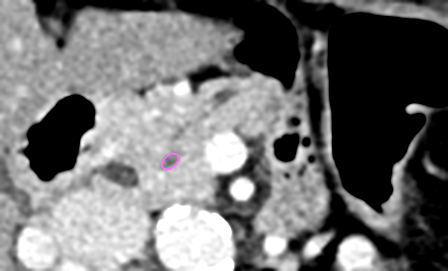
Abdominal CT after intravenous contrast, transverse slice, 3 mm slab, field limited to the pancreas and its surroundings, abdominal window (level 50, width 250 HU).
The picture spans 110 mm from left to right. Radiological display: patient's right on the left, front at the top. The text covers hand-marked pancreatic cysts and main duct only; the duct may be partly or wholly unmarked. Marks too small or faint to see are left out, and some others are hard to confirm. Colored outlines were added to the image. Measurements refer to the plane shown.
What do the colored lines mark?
The pink outline marks the main pancreatic duct. The main duct crosses this plane, about 3 mm in caliber.